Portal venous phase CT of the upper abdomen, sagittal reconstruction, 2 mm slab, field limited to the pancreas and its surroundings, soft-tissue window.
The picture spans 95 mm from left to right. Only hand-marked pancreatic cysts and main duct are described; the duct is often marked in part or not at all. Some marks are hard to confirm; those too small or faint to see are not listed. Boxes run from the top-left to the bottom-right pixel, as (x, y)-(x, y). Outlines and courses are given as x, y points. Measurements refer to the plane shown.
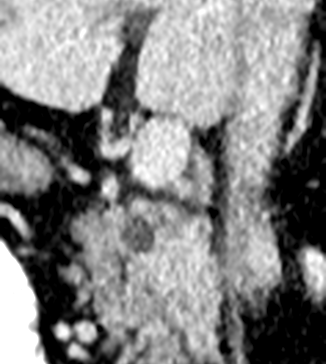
Pancreatic cystic lesion, about 12 by 9 mm in this plane. Its attenuation is about 25 HU; the surrounding tissue measures about 95 HU. Cyst at (123, 215)-(154, 253).